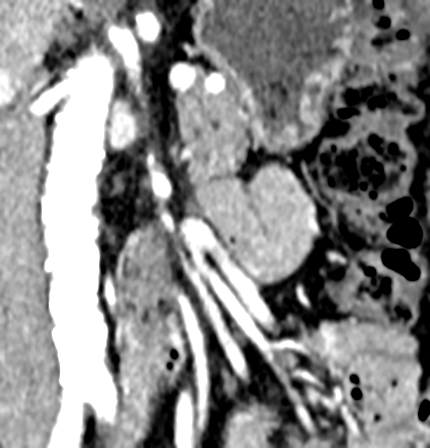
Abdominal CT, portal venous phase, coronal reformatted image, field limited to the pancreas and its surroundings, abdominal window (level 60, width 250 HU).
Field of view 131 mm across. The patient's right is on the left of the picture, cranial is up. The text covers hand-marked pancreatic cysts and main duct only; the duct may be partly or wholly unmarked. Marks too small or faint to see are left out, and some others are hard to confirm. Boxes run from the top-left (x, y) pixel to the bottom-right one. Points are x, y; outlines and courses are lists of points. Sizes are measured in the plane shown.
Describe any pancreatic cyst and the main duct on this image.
Pancreatic cystic lesion, about 3 mm in this plane. It lies about 4 mm from the main duct. The main duct crosses this plane, about 2 mm in diameter. Position of the cyst: (196, 132). Main duct at (215, 125).